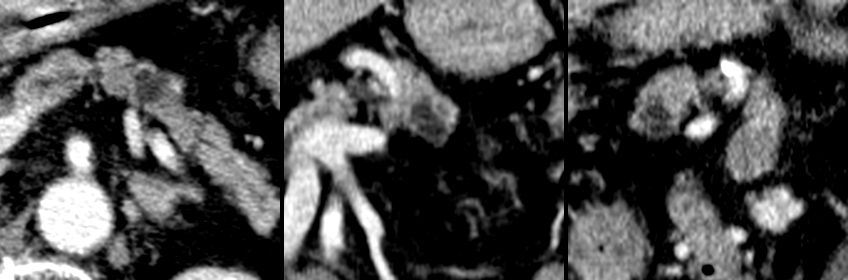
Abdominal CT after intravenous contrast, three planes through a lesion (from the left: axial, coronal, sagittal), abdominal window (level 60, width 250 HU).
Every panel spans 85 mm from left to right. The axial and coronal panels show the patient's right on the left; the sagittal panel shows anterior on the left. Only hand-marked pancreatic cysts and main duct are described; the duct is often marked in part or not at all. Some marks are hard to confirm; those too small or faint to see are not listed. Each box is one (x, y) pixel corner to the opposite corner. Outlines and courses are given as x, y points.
FINDINGS: The three planes cross in a pancreatic cyst. Dimensions on these planes: 11 (transverse) x 11 (AP) x 11 (craniocaudal) mm. It measures about -5 HU. The main pancreatic duct is visible on the axial, coronal and sagittal panels, 3 to 5 mm in diameter. The lesion comes within 1 mm of the main duct. The edge of the cyst on the axial panel runs through 143,70 147,71 152,78 162,76 166,79 163,95 153,103 141,104 137,99 136,75. Outline of the cyst on the coronal panel: 421,102 428,104 443,121 445,128 440,136 437,137 421,131 411,119 411,110 413,106. Outline of the cyst on the sagittal panel: 657,102 671,114 672,122 669,129 655,133 645,127 644,119 641,116 649,105.
Impression: Pancreatic cyst, up to 11 mm.